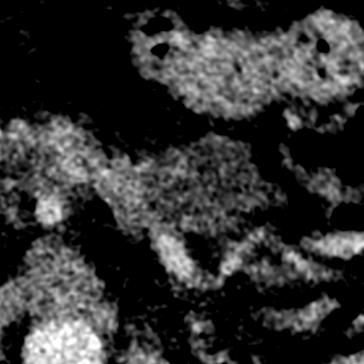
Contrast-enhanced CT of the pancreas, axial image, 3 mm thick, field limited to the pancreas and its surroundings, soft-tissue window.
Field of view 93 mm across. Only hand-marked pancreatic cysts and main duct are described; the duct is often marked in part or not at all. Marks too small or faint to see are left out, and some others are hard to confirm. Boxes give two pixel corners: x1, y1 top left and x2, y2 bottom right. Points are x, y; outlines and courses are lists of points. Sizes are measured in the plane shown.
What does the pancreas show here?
This slice shows three cystic areas. They are listed from left to right on the picture. The first is about 17 by 14 mm. The picture's edge cuts through the first. The second is about 9 x 6 mm. The third measures about 34 by 24 mm. The second and third are parts of one lesion that join on other planes. The second and third lie within 3 mm of each other; together they span about 39 x 25 mm. The first measures about 15 HU, against about 60 HU in the tissue around it. The third measures about 10 HU. Position of the first area: x1=0 y1=138 x2=55 y2=192. Second area: x1=119 y1=208 x2=147 y2=239. Third area: x1=140 y1=141 x2=268 y2=235.